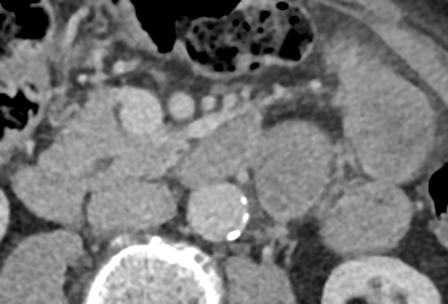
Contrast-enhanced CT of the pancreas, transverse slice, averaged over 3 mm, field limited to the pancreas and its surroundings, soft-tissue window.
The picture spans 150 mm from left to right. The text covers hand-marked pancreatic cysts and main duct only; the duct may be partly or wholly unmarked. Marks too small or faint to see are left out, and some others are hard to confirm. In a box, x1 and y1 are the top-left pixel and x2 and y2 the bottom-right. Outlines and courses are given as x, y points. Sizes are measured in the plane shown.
On this image: No pancreatic cyst is seen on this slice. The main duct crosses this plane, about 4 mm in diameter. Position of the main duct: (100, 163).
Impression: Main duct up to about 4 mm wide where seen.